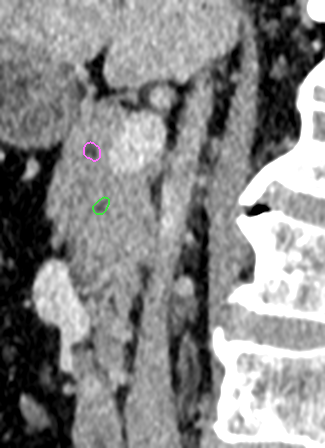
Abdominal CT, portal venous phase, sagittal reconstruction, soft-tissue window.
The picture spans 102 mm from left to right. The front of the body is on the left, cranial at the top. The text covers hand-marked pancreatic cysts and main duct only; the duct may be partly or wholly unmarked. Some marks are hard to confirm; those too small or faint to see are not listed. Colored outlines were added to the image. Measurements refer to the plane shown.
The structure outlined in green is a cystic lesion of the pancreas. The pink outline marks the main pancreatic duct. A cyst is seen in the pancreas; it measures about 6 by 3 mm here. The main pancreatic duct is cut across, about 4 mm in caliber.